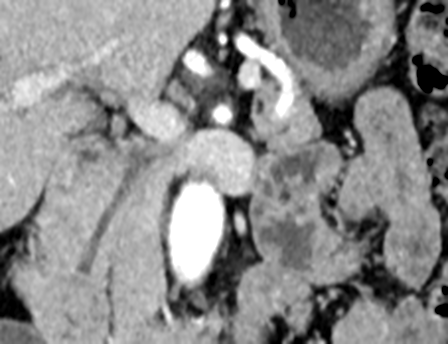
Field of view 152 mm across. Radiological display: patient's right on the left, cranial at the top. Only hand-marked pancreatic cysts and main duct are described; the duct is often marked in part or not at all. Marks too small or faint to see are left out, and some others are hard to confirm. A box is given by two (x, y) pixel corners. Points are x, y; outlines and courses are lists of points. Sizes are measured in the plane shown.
Abdominal CT after intravenous contrast, coronal reformatted image, averaged over 2 mm, field of view limited to the pancreatic region, abdominal window (level 50, width 300 HU).
No pancreatic cyst is seen on this plane. The main pancreatic duct is cut across, about 2 mm in caliber. Main duct at (285, 129).